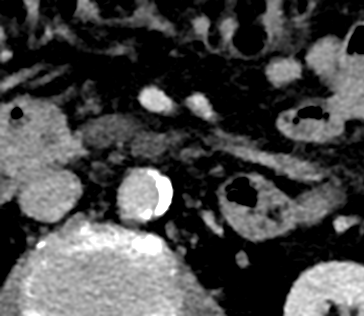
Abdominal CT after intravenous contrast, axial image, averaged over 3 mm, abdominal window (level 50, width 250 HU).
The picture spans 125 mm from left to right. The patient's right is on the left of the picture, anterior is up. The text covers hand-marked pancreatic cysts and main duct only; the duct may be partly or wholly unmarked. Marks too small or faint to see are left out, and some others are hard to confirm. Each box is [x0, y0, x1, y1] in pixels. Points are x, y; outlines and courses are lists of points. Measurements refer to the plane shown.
Pancreatic cystic lesion, about 27 by 11 mm in this plane. Its attenuation is about 5 HU. The edge of the cyst runs through 106,115 130,115 139,118 143,121 144,126 138,132 138,134 159,134 163,136 168,147 168,151 155,157 149,157 141,154 137,150 134,139 130,139 118,144 109,144 103,142 96,134 96,124 101,117.